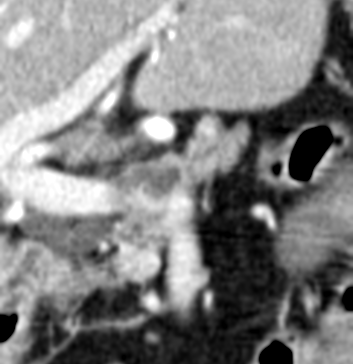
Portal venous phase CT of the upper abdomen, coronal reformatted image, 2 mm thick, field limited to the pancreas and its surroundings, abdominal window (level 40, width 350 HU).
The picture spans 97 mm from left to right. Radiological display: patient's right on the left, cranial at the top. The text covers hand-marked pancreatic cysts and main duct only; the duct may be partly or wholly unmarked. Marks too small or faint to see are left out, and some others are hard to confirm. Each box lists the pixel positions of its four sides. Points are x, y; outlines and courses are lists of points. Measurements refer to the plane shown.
FINDINGS: Pancreatic cyst, about 13 x 8 mm in this plane. It measures about 25 HU. The main pancreatic duct is cut across, about 2 mm wide. The edge of the cyst runs through (169, 165) (176, 166) (178, 173) (173, 187) (164, 195) (149, 191) (146, 184) (136, 179) (133, 174) (136, 169) (152, 169). Main duct at (209, 150).
Summary: Pancreatic cyst, up to 13 mm. Main duct up to about 2 mm wide where seen.